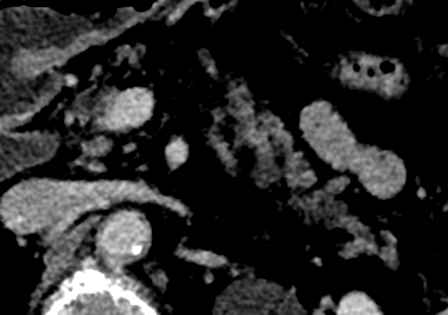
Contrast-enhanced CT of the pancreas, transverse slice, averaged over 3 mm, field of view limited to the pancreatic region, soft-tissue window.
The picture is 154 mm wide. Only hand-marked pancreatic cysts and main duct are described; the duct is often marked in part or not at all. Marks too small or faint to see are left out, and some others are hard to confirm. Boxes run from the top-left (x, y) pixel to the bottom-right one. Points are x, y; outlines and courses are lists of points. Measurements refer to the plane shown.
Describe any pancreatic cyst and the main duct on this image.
There is a pancreatic cyst, measuring about 11 by 9 mm on this slice. It measures about 10 HU. Cyst at (253, 155) to (279, 183).